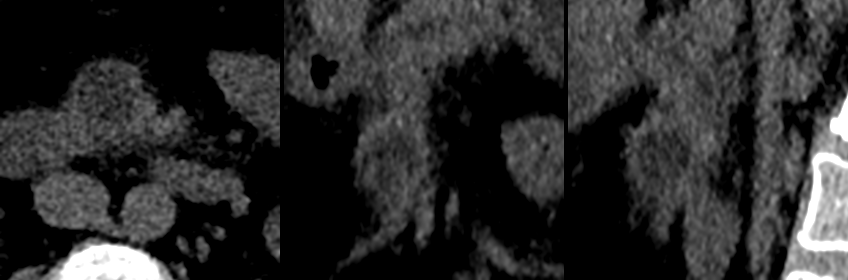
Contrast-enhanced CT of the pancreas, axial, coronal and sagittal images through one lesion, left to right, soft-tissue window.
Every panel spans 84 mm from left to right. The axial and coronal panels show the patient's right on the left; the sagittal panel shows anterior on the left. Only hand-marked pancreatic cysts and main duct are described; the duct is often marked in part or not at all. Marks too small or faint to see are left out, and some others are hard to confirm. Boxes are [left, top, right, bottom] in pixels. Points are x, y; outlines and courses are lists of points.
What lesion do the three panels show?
Pancreatic cyst, seen in three planes. On these planes it measures about 18 mm transverse, 19 mm anteroposterior and 21 mm craniocaudal. It measures about 5 HU. Position of the cyst on the axial panel: [77, 68, 136, 125]. Cyst on the coronal panel: [361, 123, 420, 190]. Cyst on the sagittal panel at [632, 126, 695, 188].